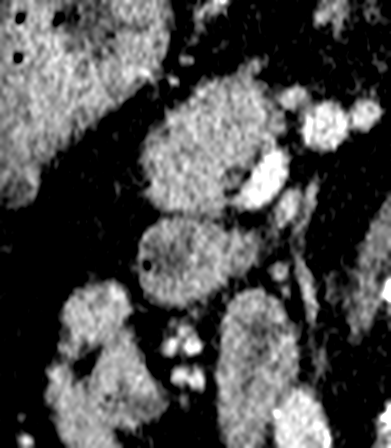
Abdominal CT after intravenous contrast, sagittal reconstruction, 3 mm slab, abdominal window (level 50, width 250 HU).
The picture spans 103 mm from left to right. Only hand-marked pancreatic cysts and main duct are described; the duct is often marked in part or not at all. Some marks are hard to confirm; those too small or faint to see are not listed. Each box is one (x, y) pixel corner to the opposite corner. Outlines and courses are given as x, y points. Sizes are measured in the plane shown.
Findings: No pancreatic cyst is seen on this plane. The main duct crosses this plane, about 2 mm in caliber. Position of the main duct: (185, 152).
Summary: Main pancreatic duct up to about 2 mm in this view.